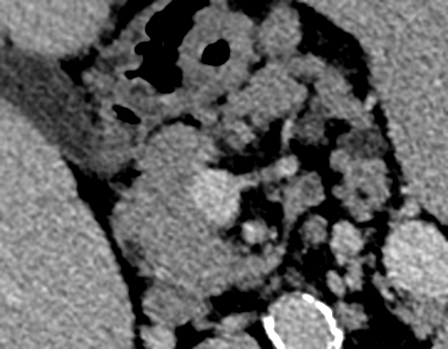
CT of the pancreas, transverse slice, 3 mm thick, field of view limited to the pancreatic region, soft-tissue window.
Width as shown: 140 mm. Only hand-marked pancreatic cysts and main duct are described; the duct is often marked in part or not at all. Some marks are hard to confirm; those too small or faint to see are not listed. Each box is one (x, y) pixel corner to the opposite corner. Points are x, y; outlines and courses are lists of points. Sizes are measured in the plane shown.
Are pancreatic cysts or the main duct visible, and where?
Pancreatic cyst, about 1.4 x 1.0 cm in this plane. Its attenuation is about 10 HU. Outline of the cyst: 355,129 367,129 379,137 382,143 382,151 380,155 370,159 354,158 340,145 340,139.